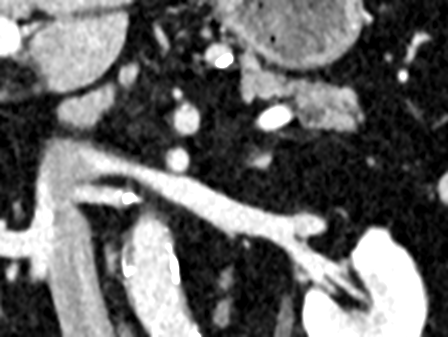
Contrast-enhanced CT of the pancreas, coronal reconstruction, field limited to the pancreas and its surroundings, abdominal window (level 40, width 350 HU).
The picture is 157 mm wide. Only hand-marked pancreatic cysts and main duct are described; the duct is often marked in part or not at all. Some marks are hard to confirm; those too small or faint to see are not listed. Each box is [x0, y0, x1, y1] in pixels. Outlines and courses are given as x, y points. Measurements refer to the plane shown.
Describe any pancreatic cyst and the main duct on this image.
There is a pancreatic cyst, measuring about 7 mm on this plane. Its attenuation is about 15 HU. Position of the cyst: [305, 104, 322, 122].